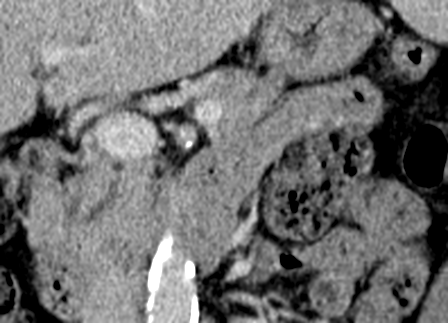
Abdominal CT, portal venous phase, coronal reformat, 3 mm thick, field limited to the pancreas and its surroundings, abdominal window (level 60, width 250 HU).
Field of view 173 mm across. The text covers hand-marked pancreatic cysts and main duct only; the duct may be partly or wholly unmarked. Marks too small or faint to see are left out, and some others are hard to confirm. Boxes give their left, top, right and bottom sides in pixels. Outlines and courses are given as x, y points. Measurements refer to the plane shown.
No pancreatic cyst is seen on this plane. The main duct is cut in two separate segments on this plane, about 3 mm in caliber. Position of the first duct segment: (117, 166). Second duct segment at (250, 93).